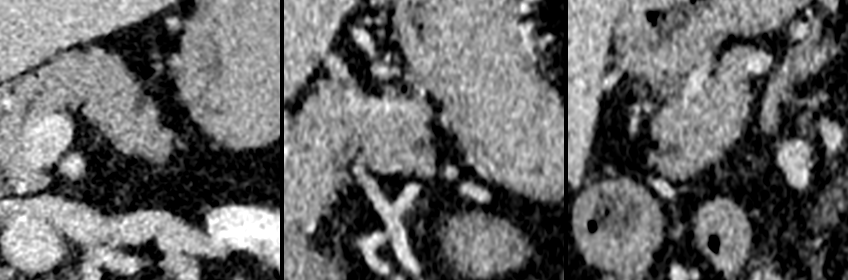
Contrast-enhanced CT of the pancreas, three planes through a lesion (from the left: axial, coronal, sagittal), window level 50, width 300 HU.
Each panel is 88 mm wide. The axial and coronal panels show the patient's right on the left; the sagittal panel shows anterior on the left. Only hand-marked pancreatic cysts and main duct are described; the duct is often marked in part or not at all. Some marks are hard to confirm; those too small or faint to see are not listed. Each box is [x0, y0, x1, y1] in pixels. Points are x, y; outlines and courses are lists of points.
Pancreatic cystic lesion, seen in three planes. On these planes it measures about 5 mm transverse, 6 mm anteroposterior and 7 mm craniocaudal. The main pancreatic duct is visible on the axial, coronal and sagittal panels, about 3 mm in diameter. Cyst on the axial panel at [132, 96, 146, 113]. Cyst on the coronal panel: [410, 138, 423, 157]. Position of the cyst on the sagittal panel: [664, 141, 681, 162].